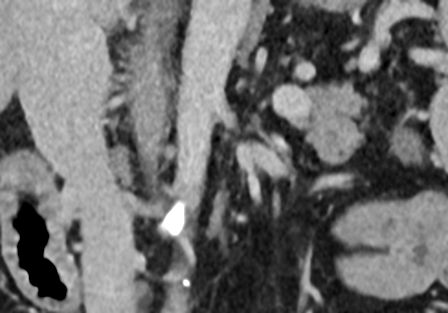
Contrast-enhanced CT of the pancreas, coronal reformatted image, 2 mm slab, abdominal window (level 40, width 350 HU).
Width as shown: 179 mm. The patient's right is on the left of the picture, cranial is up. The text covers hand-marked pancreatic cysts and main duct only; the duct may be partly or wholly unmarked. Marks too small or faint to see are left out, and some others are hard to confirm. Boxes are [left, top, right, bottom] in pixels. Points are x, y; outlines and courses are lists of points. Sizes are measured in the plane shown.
Findings: This plane does not pass through a cyst. The main duct crosses this plane, about 3 mm in diameter. Main duct: (333, 134).
Conclusion: Main pancreatic duct up to about 3 mm in this view.